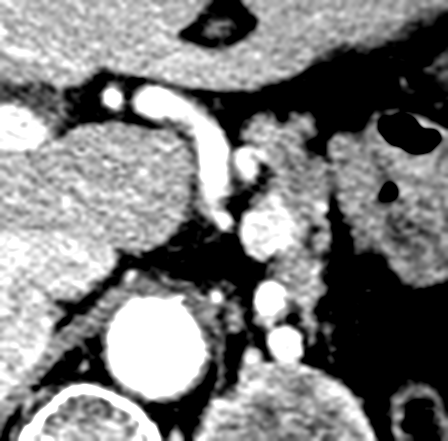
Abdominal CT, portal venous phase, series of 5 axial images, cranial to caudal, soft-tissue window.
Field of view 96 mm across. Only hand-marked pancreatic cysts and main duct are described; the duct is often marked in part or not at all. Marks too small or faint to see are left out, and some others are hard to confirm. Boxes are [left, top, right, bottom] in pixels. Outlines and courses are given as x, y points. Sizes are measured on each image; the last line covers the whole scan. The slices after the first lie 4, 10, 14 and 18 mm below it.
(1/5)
No pancreatic cyst is seen on this slice. An 8 mm stretch of the main pancreatic duct lies in the plane, about 2 mm in caliber. The main duct runs through 279,145 288,167.
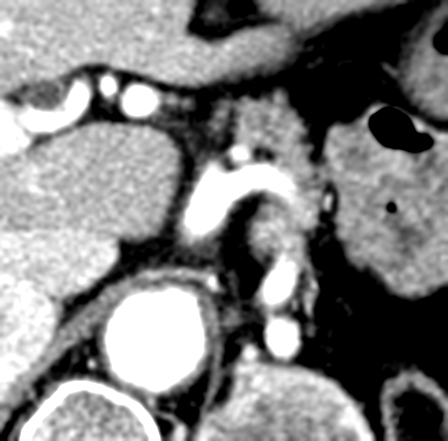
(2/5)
No pancreatic cyst is seen on this slice. The main duct crosses this plane, about 2 mm wide. Main duct: (263, 121).
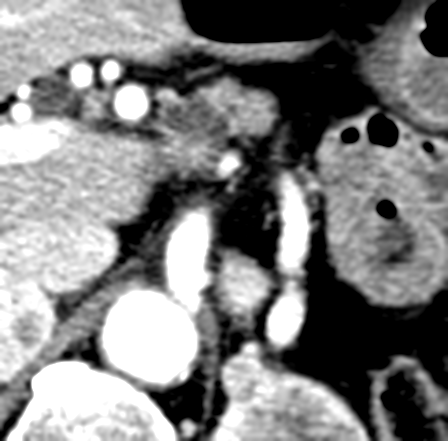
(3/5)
A cyst is seen in the pancreas; it measures about 13 x 9 mm here. It measures about 35 HU. The main duct crosses this plane, about 2 mm wide. Position of the cyst: [167, 99, 226, 142]. Main duct: (231, 108).
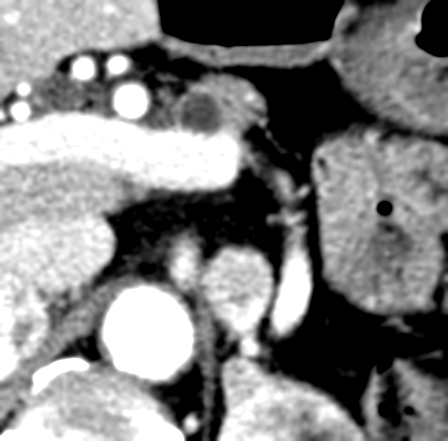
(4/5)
A cyst is seen in the pancreas; it measures about 10 x 8 mm here. Its attenuation is about 10 HU. Cyst: [178, 93, 222, 132].
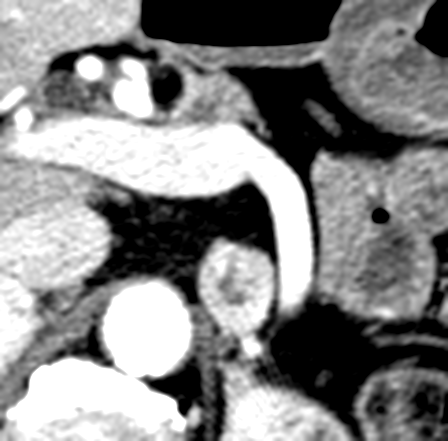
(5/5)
Pancreatic cyst, about 6 by 5 mm in this plane. Cyst: [188, 100, 213, 122].
IMPRESSION: The largest cyst measures up to 14 mm.